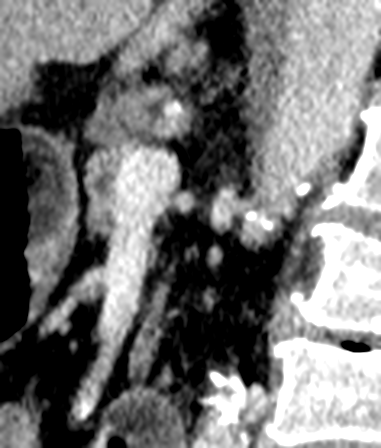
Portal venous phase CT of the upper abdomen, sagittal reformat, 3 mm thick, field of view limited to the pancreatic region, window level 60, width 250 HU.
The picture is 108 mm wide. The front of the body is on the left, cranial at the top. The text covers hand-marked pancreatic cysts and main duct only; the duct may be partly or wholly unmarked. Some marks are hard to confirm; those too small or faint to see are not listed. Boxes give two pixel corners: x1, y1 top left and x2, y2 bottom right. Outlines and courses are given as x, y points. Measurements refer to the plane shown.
This plane does not pass through a cyst. The main duct crosses this plane, about 4 mm wide. Main duct at (102, 184).